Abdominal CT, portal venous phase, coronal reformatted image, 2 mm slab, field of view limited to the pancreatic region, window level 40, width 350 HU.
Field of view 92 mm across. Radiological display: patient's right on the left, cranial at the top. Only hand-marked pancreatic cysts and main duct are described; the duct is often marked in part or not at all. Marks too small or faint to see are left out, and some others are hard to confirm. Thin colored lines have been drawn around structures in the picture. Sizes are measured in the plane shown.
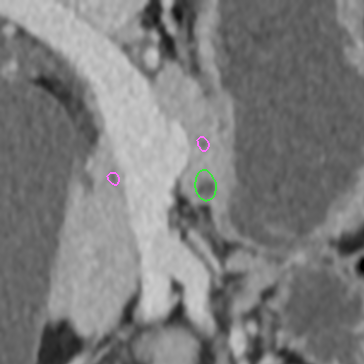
On this image: The green outline marks a pancreatic cyst. The structure outlined in pink is the main pancreatic duct. A cyst is seen in the pancreas; it measures about 7 by 5 mm here. The distance from it to the main pancreatic duct is about 6 mm. The main duct is cut in two separate segments on this plane, about 3 mm in caliber.
IMPRESSION: Pancreatic cyst, up to 7 mm. Main duct up to about 3 mm wide where seen.